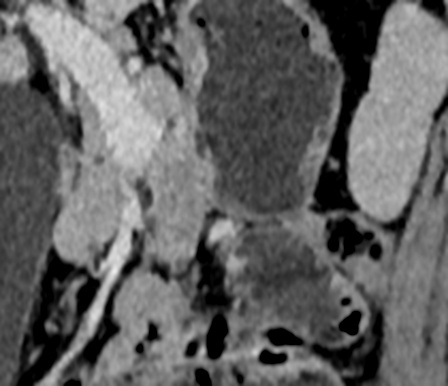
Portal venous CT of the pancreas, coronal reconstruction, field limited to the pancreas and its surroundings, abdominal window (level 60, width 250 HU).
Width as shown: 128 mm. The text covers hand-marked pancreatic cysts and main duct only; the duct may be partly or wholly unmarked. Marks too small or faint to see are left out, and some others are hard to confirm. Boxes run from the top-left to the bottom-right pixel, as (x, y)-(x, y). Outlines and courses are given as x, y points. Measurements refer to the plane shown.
This plane does not pass through a cyst. The main pancreatic duct meets this plane in two places, about 3 mm in diameter. First duct segment at (99, 158). Position of the second duct segment: (170, 123).